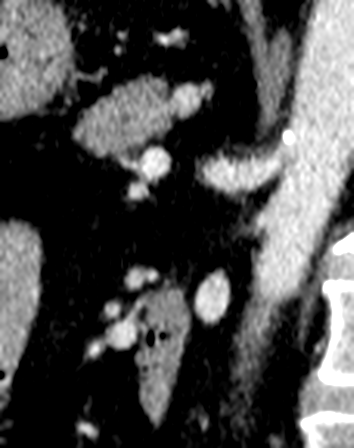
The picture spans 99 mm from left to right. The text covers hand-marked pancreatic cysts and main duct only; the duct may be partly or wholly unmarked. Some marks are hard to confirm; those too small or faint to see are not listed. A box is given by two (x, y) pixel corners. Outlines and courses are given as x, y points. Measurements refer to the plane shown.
Abdominal CT after intravenous contrast, sagittal reformat, 3 mm thick, field of view limited to the pancreatic region, abdominal window (level 50, width 250 HU).
No pancreatic cyst is seen on this plane. The main duct crosses this plane, about 3 mm in diameter. Main duct at (125, 117).